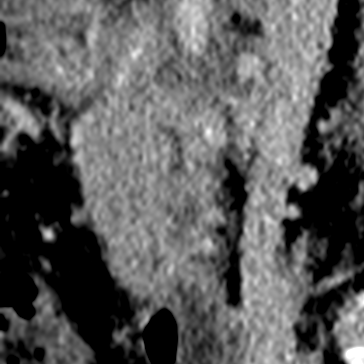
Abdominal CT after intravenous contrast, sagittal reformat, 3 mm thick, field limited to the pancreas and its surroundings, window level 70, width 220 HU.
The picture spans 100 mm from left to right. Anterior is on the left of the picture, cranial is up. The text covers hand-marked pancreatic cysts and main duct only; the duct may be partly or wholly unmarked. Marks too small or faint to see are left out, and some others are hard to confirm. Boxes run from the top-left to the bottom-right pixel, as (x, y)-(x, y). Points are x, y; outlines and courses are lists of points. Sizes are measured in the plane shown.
On this image: There is a pancreatic cystic lesion, measuring about 8 by 4 mm on this plane. Cyst at (168, 147)-(184, 173).
Impression: Cystic lesion in the pancreas.